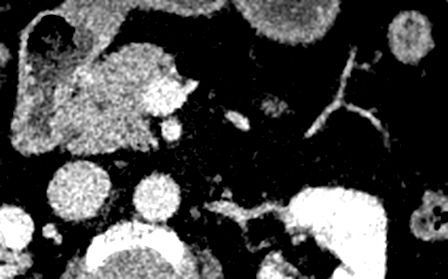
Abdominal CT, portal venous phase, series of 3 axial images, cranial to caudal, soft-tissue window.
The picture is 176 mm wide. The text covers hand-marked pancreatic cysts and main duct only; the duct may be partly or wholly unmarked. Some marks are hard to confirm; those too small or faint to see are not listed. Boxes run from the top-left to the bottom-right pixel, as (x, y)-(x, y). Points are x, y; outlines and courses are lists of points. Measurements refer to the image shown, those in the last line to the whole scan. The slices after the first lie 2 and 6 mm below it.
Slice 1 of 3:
A cystic lesion is seen in the pancreas; it measures about 4 mm here. Cyst: (99, 105).
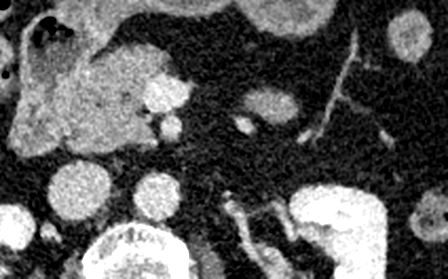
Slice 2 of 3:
Pancreatic cystic lesion, about 6 x 4 mm in this plane. Cyst: (120, 92)-(130, 103).
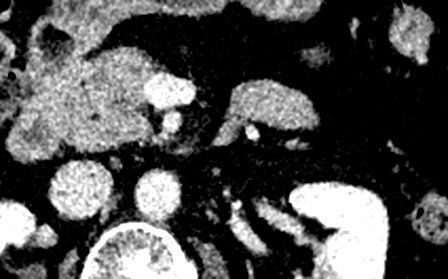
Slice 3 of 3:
A cystic lesion is seen in the pancreas; it measures about 4 mm here. Cyst: (94, 117).
Impression: Three cystic lesions of the pancreas, the largest 7 mm.